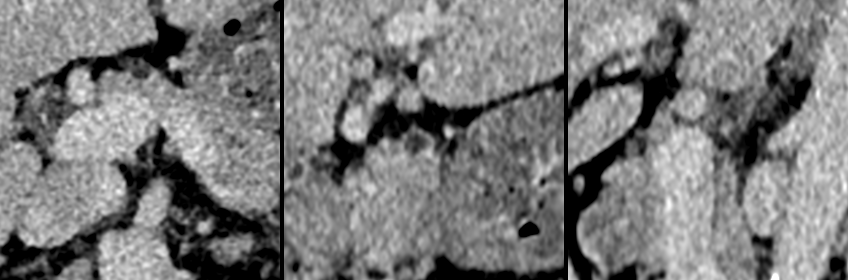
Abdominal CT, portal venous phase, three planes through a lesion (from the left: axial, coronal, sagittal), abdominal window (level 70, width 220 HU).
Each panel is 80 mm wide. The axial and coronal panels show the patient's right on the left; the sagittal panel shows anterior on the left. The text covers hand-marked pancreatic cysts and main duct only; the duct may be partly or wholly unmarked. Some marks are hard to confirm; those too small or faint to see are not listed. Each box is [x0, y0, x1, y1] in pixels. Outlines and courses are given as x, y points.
{"lesion": "The three planes cross in a pancreatic cyst. On these planes it measures about 6 mm transverse, 5 mm anteroposterior and 5 mm craniocaudal.", "main duct": "The main pancreatic duct is visible on the axial and sagittal panels, about 2 mm in caliber. At its closest the lesion is about 6 mm from the main duct.", "position": "Position of the cyst on the axial panel: [131, 63, 150, 78]. Position of the cyst on the coronal panel: [407, 133, 425, 149]. Cyst on the sagittal panel at [631, 136, 647, 152].", "impression": "6 mm cyst in the pancreas."}